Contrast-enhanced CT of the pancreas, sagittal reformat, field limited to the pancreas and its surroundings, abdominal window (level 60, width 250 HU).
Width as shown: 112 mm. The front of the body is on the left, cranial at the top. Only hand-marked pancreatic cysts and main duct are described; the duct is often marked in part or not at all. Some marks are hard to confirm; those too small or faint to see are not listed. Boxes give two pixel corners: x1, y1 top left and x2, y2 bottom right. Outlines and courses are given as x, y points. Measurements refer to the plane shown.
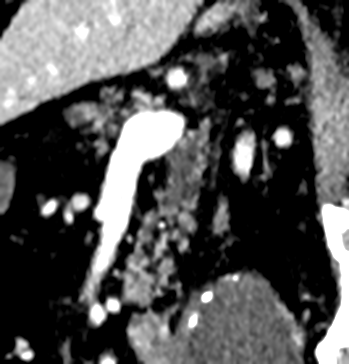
Pancreatic cystic lesion, about 2.0 x 1.1 cm in this plane. Its attenuation is about 25 HU. The edge of the cyst runs through 193,144 195,144 196,147 196,164 193,167 192,172 198,178 199,185 190,204 179,204 174,201 174,198 169,191 168,187 170,179 168,172 174,155 178,152 185,151.